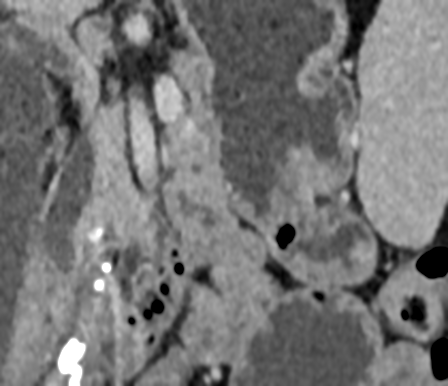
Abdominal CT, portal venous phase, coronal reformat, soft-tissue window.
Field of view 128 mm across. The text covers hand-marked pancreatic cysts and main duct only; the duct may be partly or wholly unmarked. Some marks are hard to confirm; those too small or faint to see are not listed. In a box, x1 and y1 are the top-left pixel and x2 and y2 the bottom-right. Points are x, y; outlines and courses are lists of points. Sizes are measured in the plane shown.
- Cysts: No pancreatic cyst is seen on this plane.
- Main duct: The main pancreatic duct is cut across, about 2 mm in caliber.
- Position: Main duct at (195, 168).
- Impression: Main duct up to about 2 mm wide where seen.